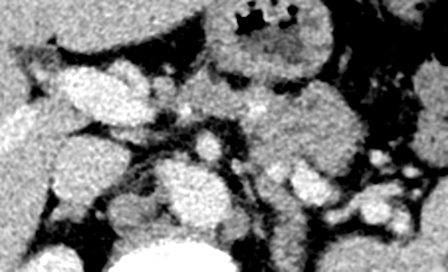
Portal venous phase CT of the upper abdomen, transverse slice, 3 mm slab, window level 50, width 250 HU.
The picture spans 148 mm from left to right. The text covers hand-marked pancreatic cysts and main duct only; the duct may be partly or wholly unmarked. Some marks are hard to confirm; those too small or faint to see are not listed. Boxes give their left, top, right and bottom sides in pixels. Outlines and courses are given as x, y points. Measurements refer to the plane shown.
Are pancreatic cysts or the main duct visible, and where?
No pancreatic cyst is seen on this slice. The main duct is cut in two separate segments on this slice, about 3 mm in caliber. The first duct segment runs through (289, 129) (306, 128). Position of the second duct segment: (324, 136).